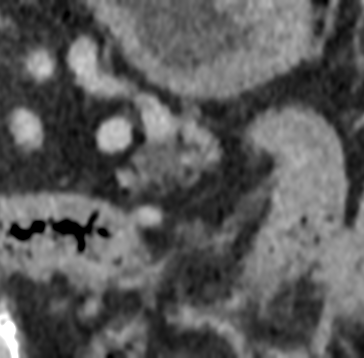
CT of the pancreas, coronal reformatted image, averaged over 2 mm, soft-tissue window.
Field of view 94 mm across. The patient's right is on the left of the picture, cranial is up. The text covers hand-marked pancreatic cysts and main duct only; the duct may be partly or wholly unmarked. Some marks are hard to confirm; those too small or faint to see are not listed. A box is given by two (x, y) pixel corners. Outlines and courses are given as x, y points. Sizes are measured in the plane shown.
- Cysts: Pancreatic cystic lesion, about 1.3 x 1.0 cm in this plane.
- Measurements: Its attenuation is about 0 HU.
- Position: Cyst at (138, 142)-(178, 191).
- Impression: Pancreatic cystic lesion, up to 13 mm.